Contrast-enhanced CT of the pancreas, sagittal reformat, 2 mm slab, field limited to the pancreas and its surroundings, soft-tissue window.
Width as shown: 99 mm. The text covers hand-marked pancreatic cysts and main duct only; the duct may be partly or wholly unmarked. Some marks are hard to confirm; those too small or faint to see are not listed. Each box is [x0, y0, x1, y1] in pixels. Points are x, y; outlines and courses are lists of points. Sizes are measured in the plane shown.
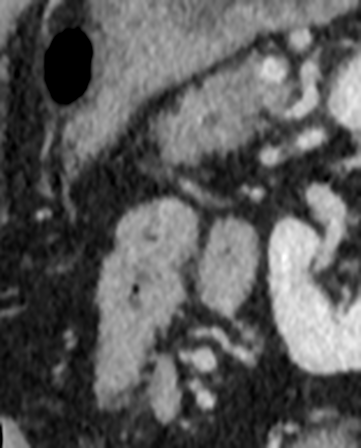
- Cysts: A cyst is seen in the pancreas; it measures about 6 x 4 mm here.
- Position: Cyst at [202, 111, 220, 130].
- Impression: 6 mm cyst in the pancreas.